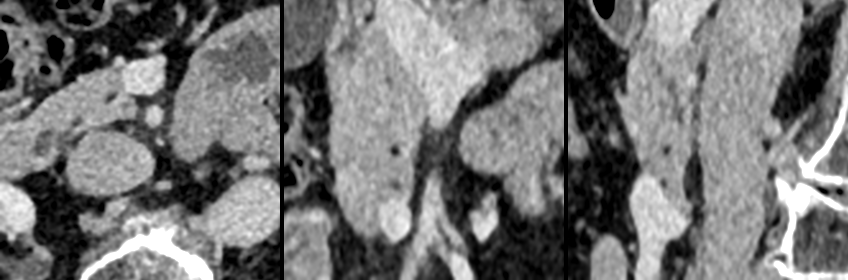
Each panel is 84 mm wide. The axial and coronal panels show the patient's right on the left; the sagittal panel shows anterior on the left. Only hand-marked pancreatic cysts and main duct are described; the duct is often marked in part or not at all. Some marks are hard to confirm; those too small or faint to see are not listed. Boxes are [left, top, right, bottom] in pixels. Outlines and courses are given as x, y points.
Abdominal CT after intravenous contrast, axial, coronal and sagittal images through one lesion, left to right, abdominal window (level 50, width 300 HU).
All three panels show a cyst in the pancreas. Dimensions on these planes: 3 (transverse) x 3 (AP) x 4 (craniocaudal) mm. The main duct can be seen on the axial, coronal and sagittal panels, about 3 mm in caliber. The lesion lies about 7 mm from the main pancreatic duct. Position of the cyst on the axial panel: (111, 96). Position of the cyst on the coronal panel: (394, 149). Position of the cyst on the sagittal panel: (666, 148).